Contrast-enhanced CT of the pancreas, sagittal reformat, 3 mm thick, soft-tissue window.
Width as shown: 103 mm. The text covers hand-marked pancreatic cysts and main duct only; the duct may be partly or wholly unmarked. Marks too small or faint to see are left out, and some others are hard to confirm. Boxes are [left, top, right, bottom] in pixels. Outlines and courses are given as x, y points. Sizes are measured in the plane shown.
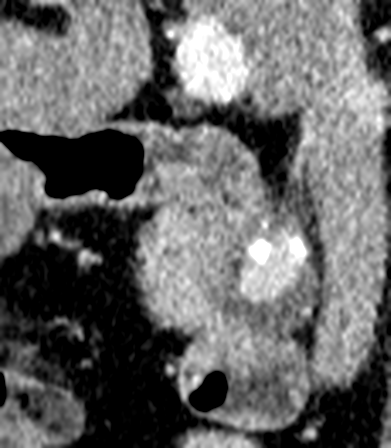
- Cysts: Pancreatic cyst, about 5 mm in this plane.
- Position: Cyst at (169, 250).
- Impression: Pancreatic cyst.